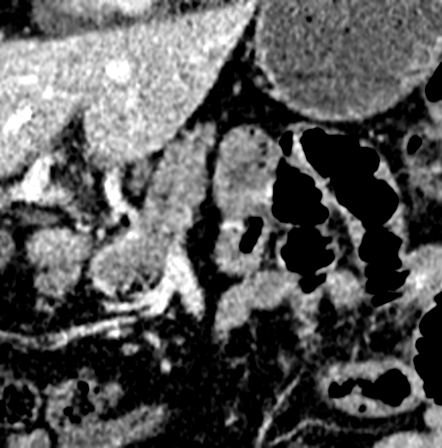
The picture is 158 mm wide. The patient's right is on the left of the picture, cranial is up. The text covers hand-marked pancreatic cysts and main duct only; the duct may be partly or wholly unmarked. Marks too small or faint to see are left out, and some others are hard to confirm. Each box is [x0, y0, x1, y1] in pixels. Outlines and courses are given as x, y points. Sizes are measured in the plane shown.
CT of the pancreas, coronal reformatted image, soft-tissue window.
This plane does not pass through a cyst. The main duct crosses this plane, about 3 mm wide. Position of the main duct: (169, 186).